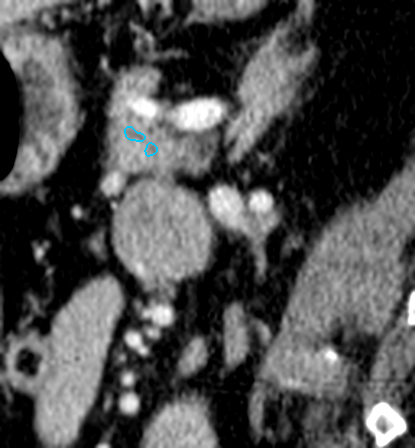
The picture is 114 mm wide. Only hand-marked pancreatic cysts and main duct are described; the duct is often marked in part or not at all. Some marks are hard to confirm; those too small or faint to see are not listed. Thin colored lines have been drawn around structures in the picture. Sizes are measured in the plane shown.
Portal venous CT of the pancreas, sagittal reformatted image, averaged over 3 mm, field of view limited to the pancreatic region, abdominal window (level 50, width 300 HU).
The structure outlined in blue is the main pancreatic duct. No pancreatic cyst is seen on this plane. The main duct is cut in two separate segments on this plane, about 3 mm wide.